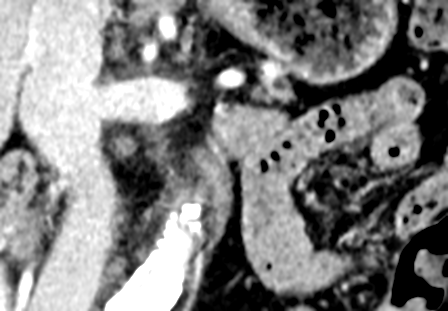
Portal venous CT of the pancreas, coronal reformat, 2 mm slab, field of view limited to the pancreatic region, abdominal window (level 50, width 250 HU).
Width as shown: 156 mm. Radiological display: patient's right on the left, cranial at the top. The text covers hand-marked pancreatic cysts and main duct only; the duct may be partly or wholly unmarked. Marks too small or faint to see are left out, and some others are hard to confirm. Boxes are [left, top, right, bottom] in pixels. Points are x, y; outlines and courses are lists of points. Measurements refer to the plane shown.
- Cysts: Pancreatic cystic lesion, about 5 mm in this plane.
- Position: Position of the cyst: [272, 79, 284, 92].
- Impression: Cystic lesion in the pancreas.